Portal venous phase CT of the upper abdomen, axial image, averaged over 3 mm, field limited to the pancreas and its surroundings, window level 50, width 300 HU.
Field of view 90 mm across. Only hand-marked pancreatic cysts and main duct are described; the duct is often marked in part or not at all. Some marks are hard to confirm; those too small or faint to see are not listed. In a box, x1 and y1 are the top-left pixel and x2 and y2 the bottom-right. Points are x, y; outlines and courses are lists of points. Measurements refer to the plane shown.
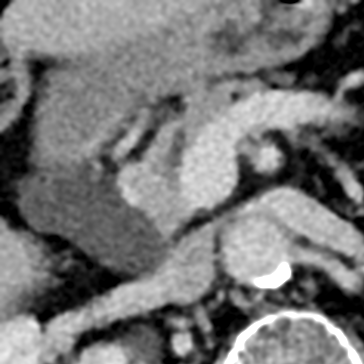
Description: There is a pancreatic cyst, measuring about 6 x 4 mm on this slice. The main duct crosses this plane, 5 to 7 mm in caliber. Cyst: x1=151 y1=105 x2=172 y2=123. Main duct: (174, 155).
Impression: Pancreatic cyst. Main pancreatic duct up to about 7 mm in this view.